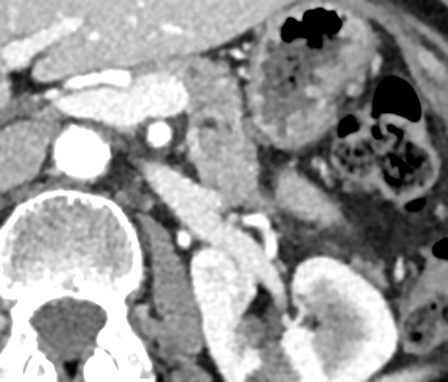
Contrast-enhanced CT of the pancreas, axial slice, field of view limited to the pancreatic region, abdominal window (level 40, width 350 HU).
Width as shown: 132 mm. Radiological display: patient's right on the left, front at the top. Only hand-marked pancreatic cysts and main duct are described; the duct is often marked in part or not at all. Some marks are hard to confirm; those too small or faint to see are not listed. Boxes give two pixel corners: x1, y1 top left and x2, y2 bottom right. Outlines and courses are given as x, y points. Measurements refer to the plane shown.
The main pancreatic duct is cut across, about 3 mm wide. Main duct at (193, 72).